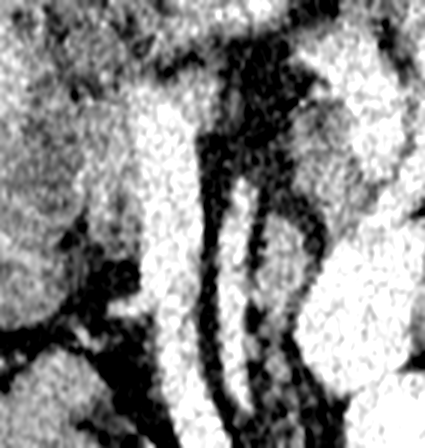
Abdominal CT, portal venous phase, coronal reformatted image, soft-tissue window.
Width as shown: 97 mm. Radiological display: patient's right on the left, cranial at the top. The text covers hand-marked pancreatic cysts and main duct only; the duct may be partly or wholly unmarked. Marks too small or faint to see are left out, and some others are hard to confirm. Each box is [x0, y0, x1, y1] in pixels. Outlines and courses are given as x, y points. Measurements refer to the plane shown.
Findings: This plane shows a cyst in the pancreas, about 6 by 4 mm. Cyst at [96, 222, 121, 238].
Impression: Cyst in the pancreas.